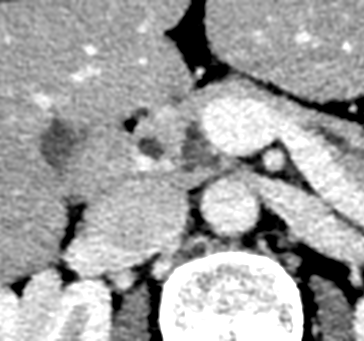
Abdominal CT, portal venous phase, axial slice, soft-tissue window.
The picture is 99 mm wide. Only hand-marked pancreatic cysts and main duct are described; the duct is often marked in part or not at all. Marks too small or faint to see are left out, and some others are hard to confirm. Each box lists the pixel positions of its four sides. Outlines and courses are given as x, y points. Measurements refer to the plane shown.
{"cysts": "There is a pancreatic cyst, measuring about 15 by 11 mm on this slice.", "measurements": "It measures about 55 HU.", "main duct": "A 20 mm stretch of the main pancreatic duct lies in the plane, about 4 mm wide.", "position": "The edge of the cyst runs through (193, 121) (199, 123) (205, 136) (218, 150) (220, 162) (212, 169) (201, 168) (186, 173) (181, 169) (180, 152) (186, 127). Course of the main duct: (314, 128) (341, 144) (360, 153).", "impression": "Pancreatic cyst. Main duct up to about 4 mm wide where seen."}